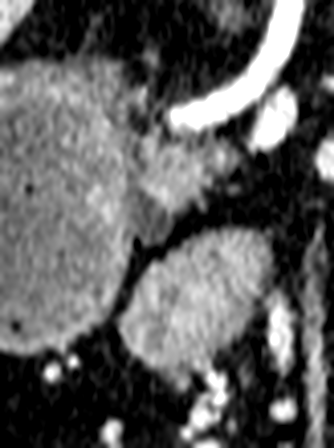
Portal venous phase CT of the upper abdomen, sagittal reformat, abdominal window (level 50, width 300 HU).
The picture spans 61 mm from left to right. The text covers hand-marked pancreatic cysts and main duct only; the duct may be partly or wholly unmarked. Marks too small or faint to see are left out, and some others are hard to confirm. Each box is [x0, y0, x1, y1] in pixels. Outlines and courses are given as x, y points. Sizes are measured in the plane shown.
There is a pancreatic cyst, measuring about 7 x 6 mm on this plane. Position of the cyst: [135, 207, 171, 242].